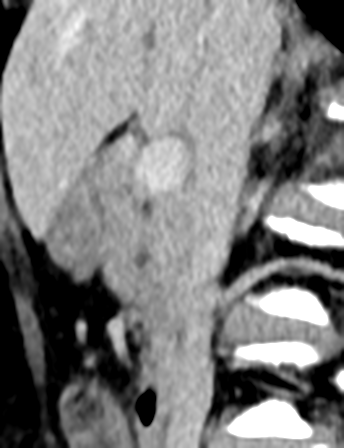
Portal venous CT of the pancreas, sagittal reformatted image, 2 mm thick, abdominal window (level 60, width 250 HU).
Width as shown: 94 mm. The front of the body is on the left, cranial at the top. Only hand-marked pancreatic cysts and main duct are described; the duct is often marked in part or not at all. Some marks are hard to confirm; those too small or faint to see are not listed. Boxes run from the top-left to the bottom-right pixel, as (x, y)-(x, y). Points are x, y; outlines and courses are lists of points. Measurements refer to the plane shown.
On this image: Two pancreatic cysts are seen on this plane. They are listed from left to right, the upper first where one lies above another. The first is about 4 mm. The second is about 7 x 3 mm. Position of the first cyst: (147, 209). Second cyst at (136, 247)-(148, 270).
Summary: Two cystic lesions of the pancreas on this image.